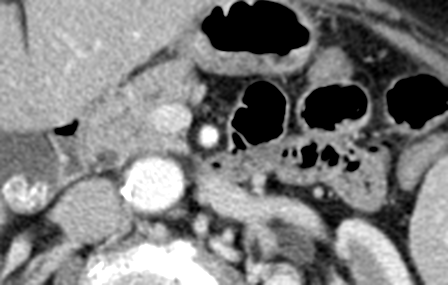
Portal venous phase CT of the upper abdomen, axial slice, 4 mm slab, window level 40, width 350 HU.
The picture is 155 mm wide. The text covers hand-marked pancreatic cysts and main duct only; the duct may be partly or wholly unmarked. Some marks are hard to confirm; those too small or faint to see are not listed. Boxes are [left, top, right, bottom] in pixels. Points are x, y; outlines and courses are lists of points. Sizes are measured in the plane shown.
Description: The main pancreatic duct is cut across, about 2 mm in diameter. Main duct: (153, 96).
Conclusion: Main duct up to about 2 mm wide where seen.